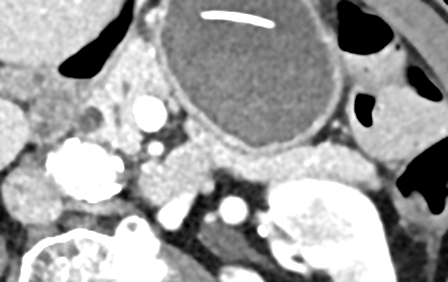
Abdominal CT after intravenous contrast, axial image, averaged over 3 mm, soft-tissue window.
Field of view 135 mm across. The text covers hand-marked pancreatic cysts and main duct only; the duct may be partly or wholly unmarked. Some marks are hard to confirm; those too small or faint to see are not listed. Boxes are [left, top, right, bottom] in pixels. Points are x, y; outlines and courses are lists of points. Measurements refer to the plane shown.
FINDINGS: The main pancreatic duct meets this plane in two places, about 3 mm in caliber. First duct segment at (116, 107). Second duct segment: (125, 85).
IMPRESSION: Main pancreatic duct up to about 3 mm in this view.